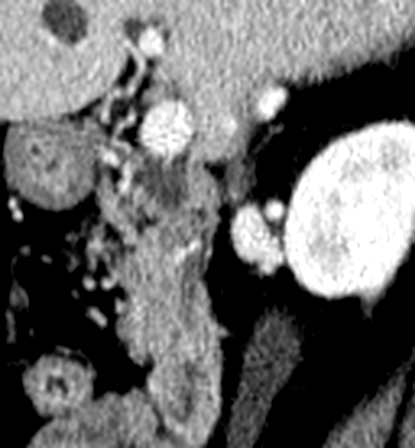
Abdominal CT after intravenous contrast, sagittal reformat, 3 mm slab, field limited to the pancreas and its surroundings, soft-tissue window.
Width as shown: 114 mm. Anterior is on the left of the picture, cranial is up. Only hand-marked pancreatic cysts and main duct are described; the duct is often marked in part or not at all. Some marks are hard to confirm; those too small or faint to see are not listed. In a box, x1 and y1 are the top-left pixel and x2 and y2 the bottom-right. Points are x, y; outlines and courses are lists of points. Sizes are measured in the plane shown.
{"cysts": "No pancreatic cyst is seen on this plane.", "main duct": "The main duct crosses this plane, about 2 mm in diameter.", "position": "Main duct: (187, 318).", "impression": "Main pancreatic duct up to about 2 mm in this view."}